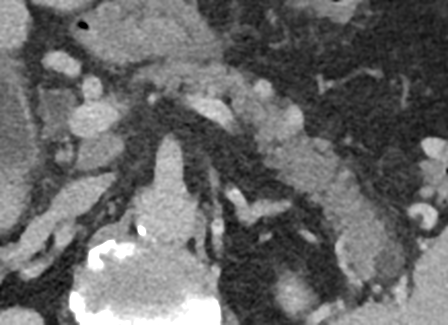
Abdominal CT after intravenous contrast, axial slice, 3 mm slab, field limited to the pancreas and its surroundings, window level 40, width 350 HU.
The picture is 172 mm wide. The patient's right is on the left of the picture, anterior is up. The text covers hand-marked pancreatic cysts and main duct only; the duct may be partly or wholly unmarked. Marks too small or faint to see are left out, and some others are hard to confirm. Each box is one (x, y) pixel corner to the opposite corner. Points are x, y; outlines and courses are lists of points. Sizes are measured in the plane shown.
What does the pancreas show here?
This slice shows a cyst in the pancreas, about 1.1 x 1.0 cm. It measures about 5 HU, against about 25 HU in the tissue around it. Position of the cyst: (373, 251) to (397, 279).